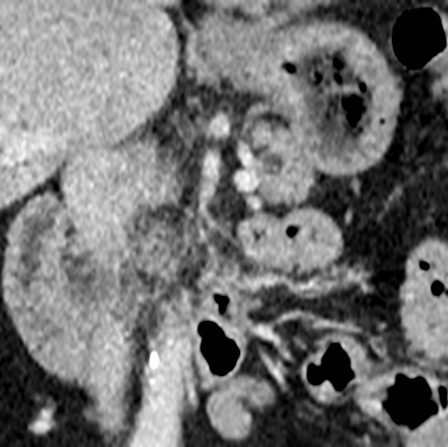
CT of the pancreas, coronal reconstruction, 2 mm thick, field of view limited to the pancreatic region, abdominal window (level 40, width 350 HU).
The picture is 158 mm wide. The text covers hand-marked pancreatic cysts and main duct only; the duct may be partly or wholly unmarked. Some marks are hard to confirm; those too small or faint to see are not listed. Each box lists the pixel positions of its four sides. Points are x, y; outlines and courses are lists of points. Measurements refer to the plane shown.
Findings: This plane shows a cyst in the pancreas, about 10 by 8 mm. It measures about 10 HU, against about 95 HU in the tissue around it. The main duct crosses this plane, about 2 mm in caliber. Cyst: left=258, top=149, right=282, bottom=174. Position of the main duct: (290, 169).
Summary: Pancreatic cyst. Main duct up to about 2 mm wide where seen.